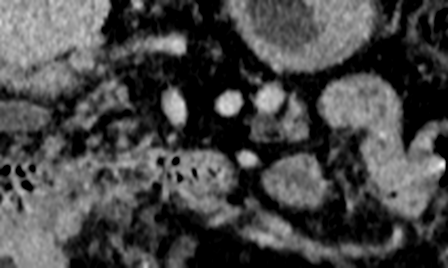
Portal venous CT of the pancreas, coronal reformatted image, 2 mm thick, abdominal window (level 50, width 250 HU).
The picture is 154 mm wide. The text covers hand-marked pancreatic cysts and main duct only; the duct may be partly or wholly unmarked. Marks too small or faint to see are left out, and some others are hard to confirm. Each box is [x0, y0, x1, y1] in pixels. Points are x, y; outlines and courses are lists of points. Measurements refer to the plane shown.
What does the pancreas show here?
Four cystic areas are seen in the pancreas on this plane. They are listed from left to right on the picture. The first measures about 18 by 4 mm. The second is about 5 mm. The third measures about 9 by 4 mm. The fourth is about 10 x 7 mm. The first, second and third are parts of one lesion that join on other planes. Position of the first area: [102, 209, 152, 219]. Position of the second area: (150, 230). Position of the third area: [165, 243, 185, 264]. Fourth area at [255, 110, 274, 135].